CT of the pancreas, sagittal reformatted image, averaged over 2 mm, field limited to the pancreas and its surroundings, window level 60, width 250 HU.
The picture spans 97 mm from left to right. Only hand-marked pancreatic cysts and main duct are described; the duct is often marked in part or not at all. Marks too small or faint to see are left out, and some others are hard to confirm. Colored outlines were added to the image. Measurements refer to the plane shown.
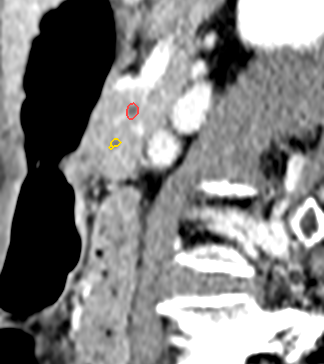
The red outline marks a pancreatic cyst. The yellow outline marks the main pancreatic duct. There is a pancreatic cystic lesion, measuring about 4 mm on this plane.